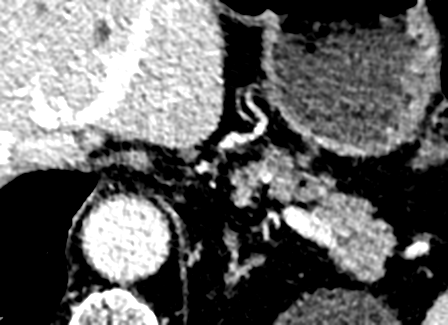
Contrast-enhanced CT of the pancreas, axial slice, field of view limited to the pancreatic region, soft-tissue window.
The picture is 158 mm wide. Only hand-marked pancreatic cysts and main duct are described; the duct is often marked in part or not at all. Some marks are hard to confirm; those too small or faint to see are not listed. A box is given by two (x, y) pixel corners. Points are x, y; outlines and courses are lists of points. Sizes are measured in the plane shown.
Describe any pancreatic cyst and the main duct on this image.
Pancreatic cystic lesion, about 5 mm in this plane. Cyst: (342, 241).